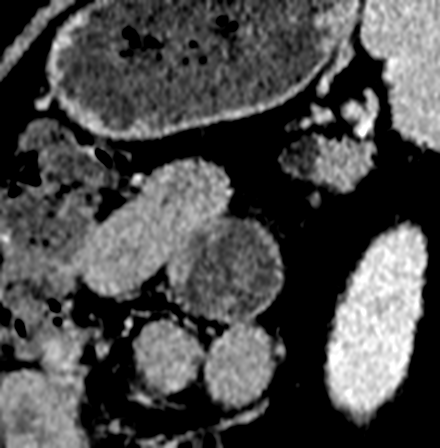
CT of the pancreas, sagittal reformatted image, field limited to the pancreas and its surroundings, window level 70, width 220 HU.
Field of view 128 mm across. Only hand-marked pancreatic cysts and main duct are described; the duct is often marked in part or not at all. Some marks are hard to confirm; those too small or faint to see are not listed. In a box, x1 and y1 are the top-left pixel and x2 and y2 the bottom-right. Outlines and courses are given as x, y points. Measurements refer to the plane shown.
A cyst is seen in the pancreas; it measures about 12 by 10 mm here. It measures about 0 HU. Position of the cyst: x1=285 y1=135 x2=319 y2=175.